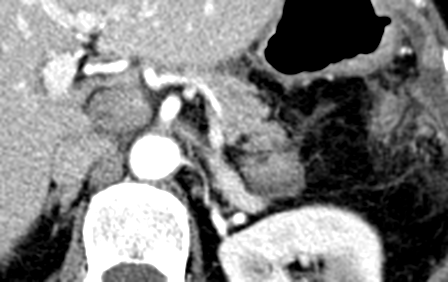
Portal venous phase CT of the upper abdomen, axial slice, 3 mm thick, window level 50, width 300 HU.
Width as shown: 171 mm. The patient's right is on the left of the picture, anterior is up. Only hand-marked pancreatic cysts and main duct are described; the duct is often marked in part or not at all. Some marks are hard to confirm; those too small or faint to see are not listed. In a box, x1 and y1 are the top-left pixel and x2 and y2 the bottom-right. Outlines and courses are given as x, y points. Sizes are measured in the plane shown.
On this image: No pancreatic cyst is seen on this slice. The main pancreatic duct is cut across, about 2 mm in caliber. Main duct: (232, 94).
Impression: Main duct up to about 2 mm wide where seen.